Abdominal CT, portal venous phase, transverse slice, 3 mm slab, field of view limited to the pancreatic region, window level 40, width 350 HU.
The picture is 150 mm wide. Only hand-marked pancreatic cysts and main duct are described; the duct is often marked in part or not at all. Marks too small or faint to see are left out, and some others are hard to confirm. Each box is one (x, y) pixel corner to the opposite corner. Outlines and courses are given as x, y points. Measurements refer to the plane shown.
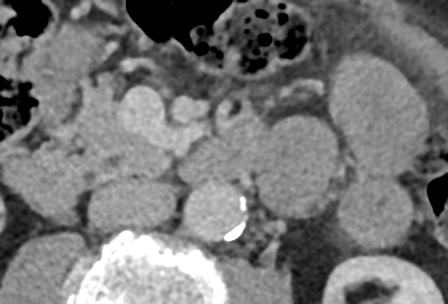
This slice does not pass through a cyst. The main pancreatic duct is cut across, about 4 mm in diameter. Main duct at (111, 162).